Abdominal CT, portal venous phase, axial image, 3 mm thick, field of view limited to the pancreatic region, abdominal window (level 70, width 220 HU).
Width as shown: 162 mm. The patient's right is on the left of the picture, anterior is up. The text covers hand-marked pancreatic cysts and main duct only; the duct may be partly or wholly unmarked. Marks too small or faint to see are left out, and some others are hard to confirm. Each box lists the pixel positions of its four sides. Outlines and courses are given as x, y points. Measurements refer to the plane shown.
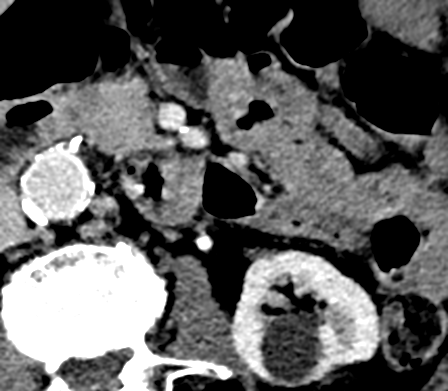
- Cysts: A cystic lesion is seen in the pancreas; it measures about 5 mm here.
- Position: Cyst at (72, 112).
- Impression: Cystic lesion in the pancreas.